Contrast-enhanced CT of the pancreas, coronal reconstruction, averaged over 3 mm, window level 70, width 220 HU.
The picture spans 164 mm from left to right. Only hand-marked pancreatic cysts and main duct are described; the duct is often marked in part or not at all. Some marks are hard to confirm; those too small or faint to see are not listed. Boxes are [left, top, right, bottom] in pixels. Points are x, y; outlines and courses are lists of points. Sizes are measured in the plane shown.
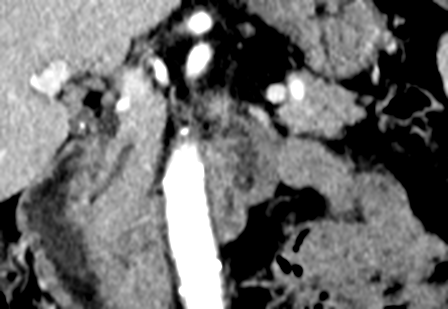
Description: This plane does not pass through a cyst. The main pancreatic duct meets this plane in two places, 2 to 4 mm in caliber. The first duct segment runs through 106,184 119,165 129,145. Second duct segment at (325, 107).
IMPRESSION: Main duct up to about 4 mm wide where seen.